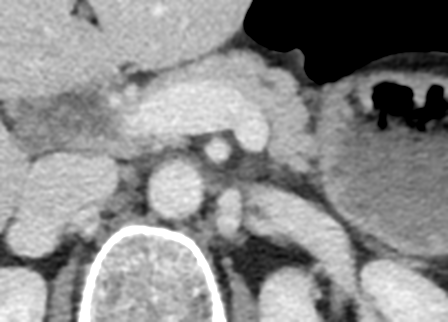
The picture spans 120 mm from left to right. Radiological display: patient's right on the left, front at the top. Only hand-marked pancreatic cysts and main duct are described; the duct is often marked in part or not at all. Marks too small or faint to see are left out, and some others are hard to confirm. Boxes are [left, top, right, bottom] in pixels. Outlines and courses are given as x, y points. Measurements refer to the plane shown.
Abdominal CT, portal venous phase, transverse slice, averaged over 3 mm, field limited to the pancreas and its surroundings, window level 40, width 350 HU.
Findings: The main pancreatic duct is cut across, about 3 mm in diameter. Position of the main duct: (263, 82).
Summary: Main duct up to about 3 mm wide where seen.